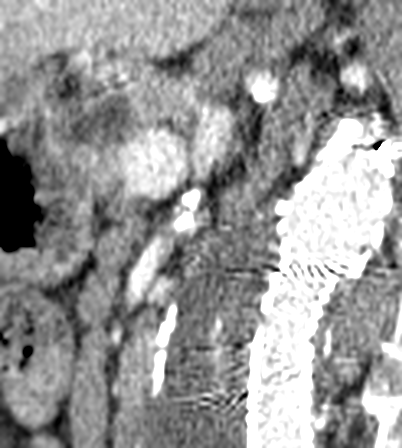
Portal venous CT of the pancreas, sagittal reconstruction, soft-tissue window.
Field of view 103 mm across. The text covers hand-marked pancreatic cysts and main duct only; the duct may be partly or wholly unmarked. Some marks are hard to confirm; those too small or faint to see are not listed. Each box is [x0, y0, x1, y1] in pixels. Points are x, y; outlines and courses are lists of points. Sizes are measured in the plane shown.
A cystic lesion is seen in the pancreas; it measures about 19 by 14 mm here. Its attenuation is about 15 HU; the surrounding tissue measures about 90 HU. Position of the cyst: [63, 97, 131, 154].